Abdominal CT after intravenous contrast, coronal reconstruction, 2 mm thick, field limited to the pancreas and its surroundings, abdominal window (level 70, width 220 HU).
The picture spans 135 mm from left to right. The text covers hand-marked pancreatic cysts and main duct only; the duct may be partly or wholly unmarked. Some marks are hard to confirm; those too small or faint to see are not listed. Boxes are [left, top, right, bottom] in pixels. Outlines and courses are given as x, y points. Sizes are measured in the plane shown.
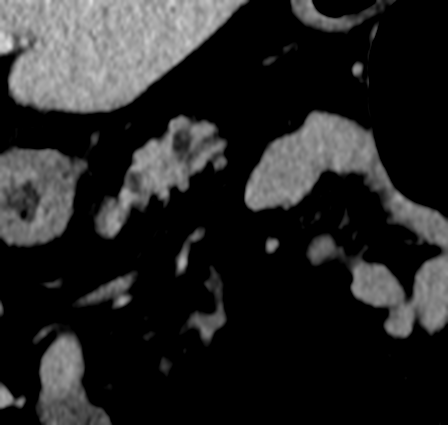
Two pancreatic cystic lesions are seen on this plane. From left to right on the picture: The first measures about 8 by 5 mm. The second measures about 10 by 6 mm. The attenuation of the second is about 0 HU; the surrounding tissue measures about 60 HU. The main duct crosses this plane, about 3 mm wide. First cyst at [126, 173, 143, 195]. Position of the second cyst: [172, 125, 191, 158]. Main duct: (204, 141).